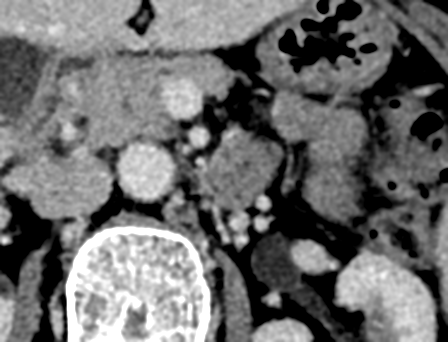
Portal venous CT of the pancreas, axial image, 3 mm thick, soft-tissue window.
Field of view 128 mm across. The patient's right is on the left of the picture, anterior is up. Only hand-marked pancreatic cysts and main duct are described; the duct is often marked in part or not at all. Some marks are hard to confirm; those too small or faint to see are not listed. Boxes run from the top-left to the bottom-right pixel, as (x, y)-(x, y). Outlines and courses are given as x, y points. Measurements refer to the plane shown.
{"cysts": "No pancreatic cyst is seen on this slice.", "main duct": "The main duct is cut in two separate segments on this slice, about 3 mm wide.", "position": "Position of the first duct segment: (126, 106). Second duct segment at (163, 71).", "impression": "Main pancreatic duct up to about 3 mm in this view."}